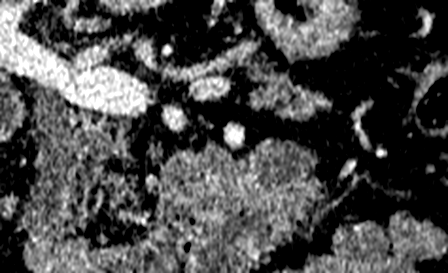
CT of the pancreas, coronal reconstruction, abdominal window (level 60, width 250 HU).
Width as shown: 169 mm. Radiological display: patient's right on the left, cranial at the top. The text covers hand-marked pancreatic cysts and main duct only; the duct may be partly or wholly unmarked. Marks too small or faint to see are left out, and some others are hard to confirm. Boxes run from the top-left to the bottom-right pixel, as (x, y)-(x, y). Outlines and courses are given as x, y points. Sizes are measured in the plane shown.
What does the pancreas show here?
This plane shows a cystic lesion in the pancreas, about 4 mm. Cyst at (292, 97).